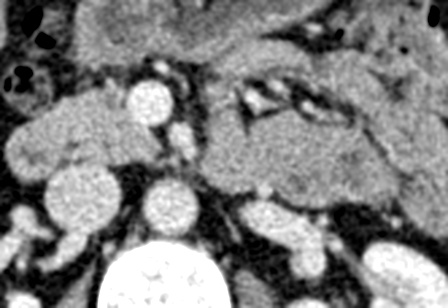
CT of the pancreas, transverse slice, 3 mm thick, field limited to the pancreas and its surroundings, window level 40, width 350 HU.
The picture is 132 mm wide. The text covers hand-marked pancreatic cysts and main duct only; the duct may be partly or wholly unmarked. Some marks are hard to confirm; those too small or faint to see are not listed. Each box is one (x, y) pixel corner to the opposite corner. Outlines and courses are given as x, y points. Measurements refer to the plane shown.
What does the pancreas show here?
Pancreatic cyst, about 4 mm in this plane. Position of the cyst: (108, 100).